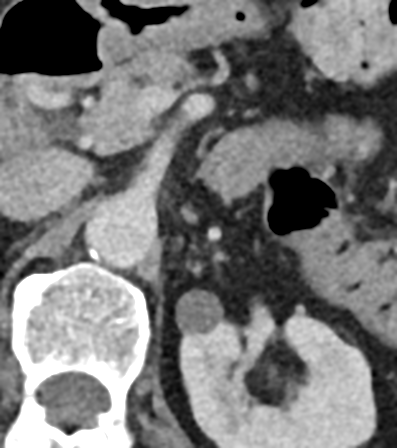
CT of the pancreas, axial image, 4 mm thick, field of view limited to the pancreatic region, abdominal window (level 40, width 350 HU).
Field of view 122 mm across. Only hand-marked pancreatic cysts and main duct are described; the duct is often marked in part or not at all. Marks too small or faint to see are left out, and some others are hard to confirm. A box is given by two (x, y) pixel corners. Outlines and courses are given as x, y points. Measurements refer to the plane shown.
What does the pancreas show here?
This slice does not pass through a cyst. The main pancreatic duct is cut across, about 4 mm in caliber. Position of the main duct: (141, 81).